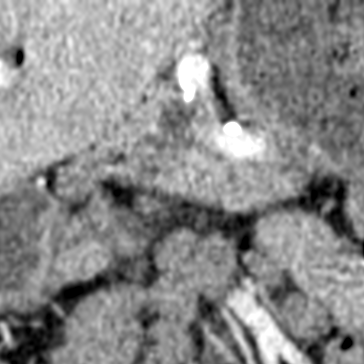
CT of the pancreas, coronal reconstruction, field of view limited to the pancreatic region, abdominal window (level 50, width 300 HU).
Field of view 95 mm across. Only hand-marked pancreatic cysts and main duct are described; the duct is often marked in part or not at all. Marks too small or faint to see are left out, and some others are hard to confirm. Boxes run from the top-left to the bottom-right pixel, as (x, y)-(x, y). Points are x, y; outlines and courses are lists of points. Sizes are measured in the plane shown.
- Cysts: This plane shows two cystic lesions in the pancreas. They are listed from left to right on the picture. The first is about 5 mm. The second is about 14 by 9 mm.
- Measurements: The attenuation of the second is about 20 HU.
- Main duct: The main pancreatic duct is cut across, about 3 mm in caliber.
- Position: First cyst: (107, 147)-(125, 164). Second cyst: (159, 101)-(198, 152). Position of the main duct: (219, 156).
- Impression: Two pancreatic cysts in this view. Main pancreatic duct up to about 3 mm in this view.